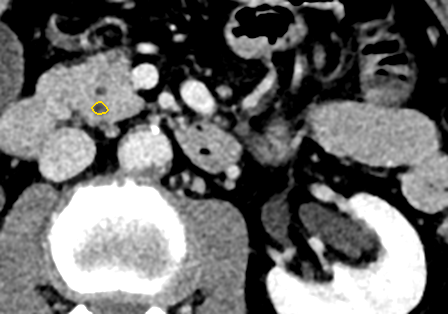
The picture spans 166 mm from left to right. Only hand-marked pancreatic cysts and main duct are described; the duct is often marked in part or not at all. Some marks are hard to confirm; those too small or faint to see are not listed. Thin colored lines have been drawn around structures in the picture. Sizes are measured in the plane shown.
Portal venous CT of the pancreas, axial image, 3 mm slab, soft-tissue window.
Description: The yellow outline marks a pancreatic cyst. Pancreatic cystic lesion, about 5 mm in this plane.
Summary: Pancreatic cystic lesion.